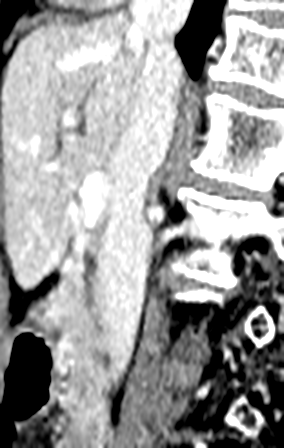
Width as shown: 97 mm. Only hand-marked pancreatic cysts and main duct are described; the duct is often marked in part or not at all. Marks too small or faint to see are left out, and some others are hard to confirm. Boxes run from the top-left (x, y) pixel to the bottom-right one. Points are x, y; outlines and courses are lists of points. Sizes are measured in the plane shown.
Contrast-enhanced CT of the pancreas, sagittal reformatted image, averaged over 2 mm, field of view limited to the pancreatic region, soft-tissue window.
- Cysts: No pancreatic cyst is seen on this plane.
- Main duct: The main pancreatic duct is cut across, about 3 mm in caliber.
- Position: Main duct: (105, 359).
- Impression: Main pancreatic duct up to about 3 mm in this view.